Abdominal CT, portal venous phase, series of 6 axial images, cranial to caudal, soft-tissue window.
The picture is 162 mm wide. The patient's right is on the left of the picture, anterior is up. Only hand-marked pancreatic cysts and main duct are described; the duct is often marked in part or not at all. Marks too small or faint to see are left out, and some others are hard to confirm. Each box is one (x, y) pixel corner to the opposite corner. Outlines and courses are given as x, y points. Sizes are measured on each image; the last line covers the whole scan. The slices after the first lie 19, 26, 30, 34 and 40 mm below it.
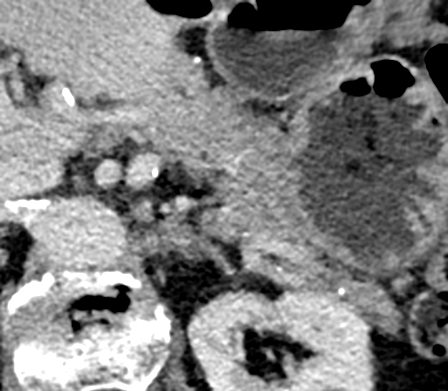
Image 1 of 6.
This slice does not pass through a cyst. The main pancreatic duct is cut across, about 2 mm wide. Position of the main duct: (181, 91).
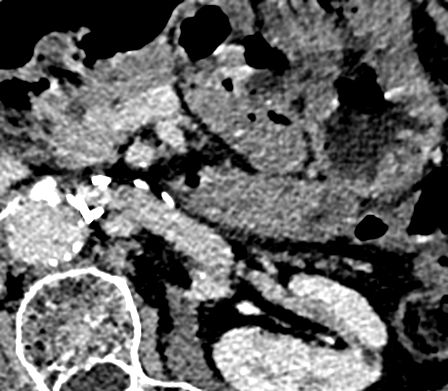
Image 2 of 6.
Pancreatic cystic lesion, about 4 mm in this plane. The main duct crosses this plane, about 2 mm wide. Cyst at (112, 77). Main duct: (116, 101).
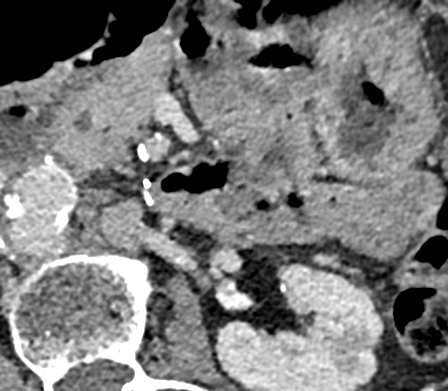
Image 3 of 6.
This slice does not pass through a cyst. The main pancreatic duct is cut across, about 3 mm wide. Position of the main duct: (106, 130).
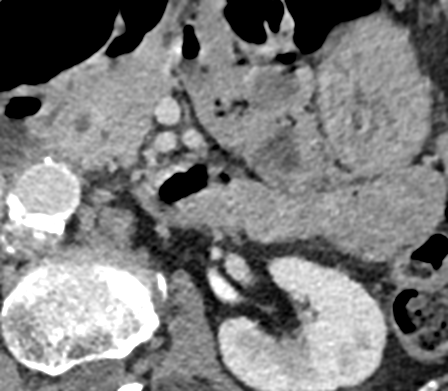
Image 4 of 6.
This slice does not pass through a cyst. The main pancreatic duct is cut across, about 4 mm in diameter. Main duct: (104, 134).
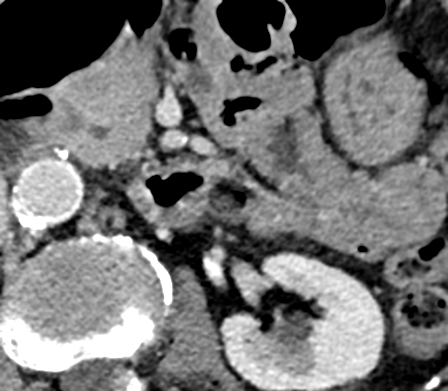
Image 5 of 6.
There is a pancreatic cystic lesion, measuring about 4 mm on this slice. The main duct crosses this plane, about 4 mm in caliber. Cyst: (70, 109). Main duct at (99, 132).
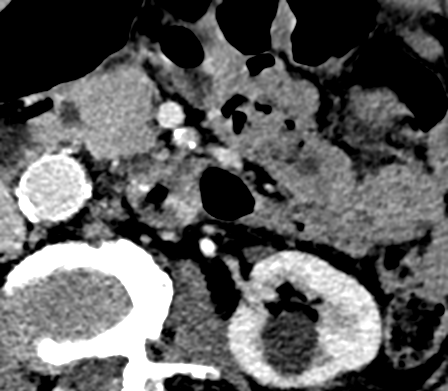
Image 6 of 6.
This slice shows a cystic lesion in the pancreas, about 10 by 7 mm. Position of the cyst: (60, 101) to (79, 125).
Impression: Two pancreatic cysts; the largest measures up to 13 mm. Main pancreatic duct up to about 4 mm.